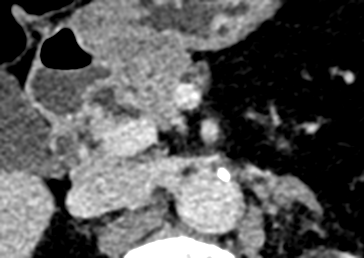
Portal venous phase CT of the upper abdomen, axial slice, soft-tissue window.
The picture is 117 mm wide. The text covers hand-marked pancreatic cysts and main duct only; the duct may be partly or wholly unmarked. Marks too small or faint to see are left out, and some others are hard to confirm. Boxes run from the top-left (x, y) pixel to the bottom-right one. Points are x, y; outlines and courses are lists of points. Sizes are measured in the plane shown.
FINDINGS: A cyst is seen in the pancreas; it measures about 16 x 9 mm here. It measures about 10 HU, against about 80 HU in the tissue around it. The edge of the cyst runs through 105,86 113,87 116,102 132,108 135,113 134,117 127,115 122,115 117,118 107,117 99,106 93,106 90,103 92,95 99,88.
IMPRESSION: Cyst in the pancreas.